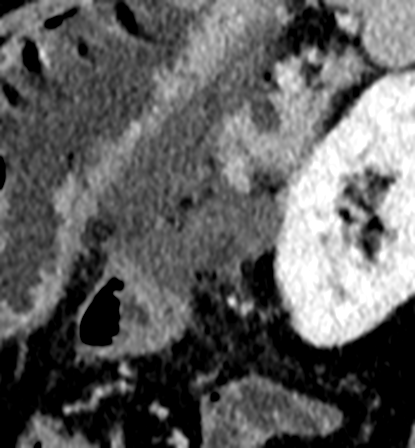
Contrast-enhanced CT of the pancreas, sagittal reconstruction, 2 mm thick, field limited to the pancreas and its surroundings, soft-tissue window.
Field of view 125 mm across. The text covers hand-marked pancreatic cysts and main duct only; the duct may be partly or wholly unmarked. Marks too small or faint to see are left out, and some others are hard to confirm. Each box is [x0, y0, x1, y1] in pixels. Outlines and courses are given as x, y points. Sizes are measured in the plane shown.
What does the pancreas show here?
This plane shows a cyst in the pancreas, about 11 by 8 mm. Its attenuation is about 5 HU. Cyst at [251, 100, 279, 131].